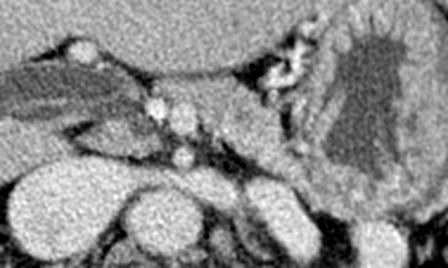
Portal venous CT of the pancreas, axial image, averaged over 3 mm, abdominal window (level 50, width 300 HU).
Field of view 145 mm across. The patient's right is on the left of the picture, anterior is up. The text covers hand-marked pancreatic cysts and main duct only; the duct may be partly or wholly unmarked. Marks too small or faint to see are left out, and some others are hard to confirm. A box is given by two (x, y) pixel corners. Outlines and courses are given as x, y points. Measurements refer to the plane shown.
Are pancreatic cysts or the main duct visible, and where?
No pancreatic cyst is seen on this slice. The main pancreatic duct is cut across, about 2 mm in caliber. Position of the main duct: (243, 115).